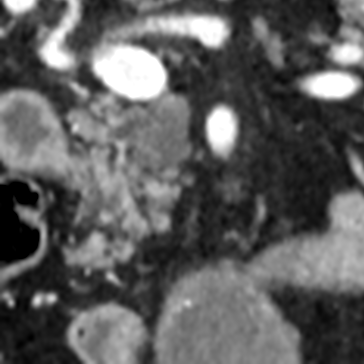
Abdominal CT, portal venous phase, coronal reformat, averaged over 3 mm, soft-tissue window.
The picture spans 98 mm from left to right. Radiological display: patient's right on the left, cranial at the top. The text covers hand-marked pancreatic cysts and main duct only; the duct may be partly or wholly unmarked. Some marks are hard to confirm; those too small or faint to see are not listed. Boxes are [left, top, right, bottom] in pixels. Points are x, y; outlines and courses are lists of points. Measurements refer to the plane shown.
On this image: This plane shows a cystic lesion in the pancreas, about 1.9 x 1.4 cm. It measures about 20 HU. Cyst: [137, 109, 186, 175].
IMPRESSION: 19 mm cystic lesion in the pancreas.